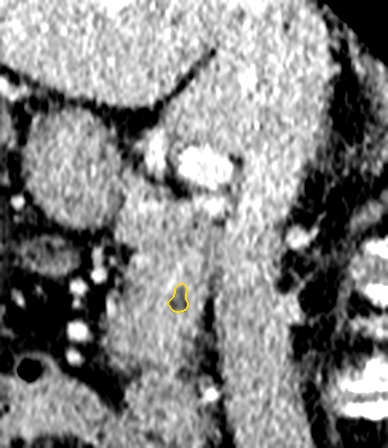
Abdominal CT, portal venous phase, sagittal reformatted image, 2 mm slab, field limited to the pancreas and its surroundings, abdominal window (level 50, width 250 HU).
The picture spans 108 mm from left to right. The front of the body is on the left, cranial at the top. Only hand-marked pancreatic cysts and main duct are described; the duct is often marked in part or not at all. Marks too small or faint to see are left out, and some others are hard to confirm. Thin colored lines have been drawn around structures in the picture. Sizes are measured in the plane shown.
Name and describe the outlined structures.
The yellow outline marks the main pancreatic duct. This plane does not pass through a cyst. The main duct crosses this plane, about 4 mm wide.